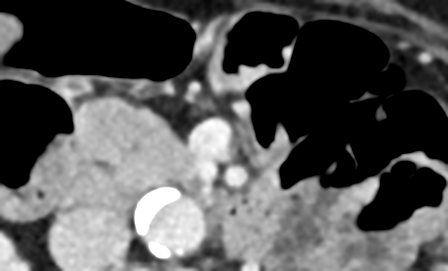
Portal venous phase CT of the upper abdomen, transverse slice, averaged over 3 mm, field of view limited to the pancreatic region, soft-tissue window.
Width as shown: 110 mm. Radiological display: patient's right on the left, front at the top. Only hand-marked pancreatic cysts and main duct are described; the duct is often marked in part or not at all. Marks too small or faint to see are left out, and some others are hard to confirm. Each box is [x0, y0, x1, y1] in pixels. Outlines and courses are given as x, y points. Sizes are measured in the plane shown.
This slice does not pass through a cyst. The main duct crosses this plane, about 2 mm wide. Position of the main duct: (101, 164).